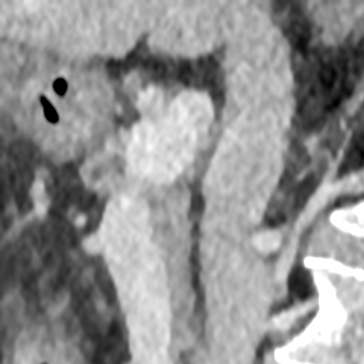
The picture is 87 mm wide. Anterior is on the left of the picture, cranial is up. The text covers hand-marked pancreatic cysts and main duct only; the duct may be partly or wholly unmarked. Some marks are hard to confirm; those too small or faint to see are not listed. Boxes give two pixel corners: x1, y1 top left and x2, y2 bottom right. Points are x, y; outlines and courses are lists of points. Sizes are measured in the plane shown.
Portal venous CT of the pancreas, sagittal reformat, field limited to the pancreas and its surroundings, soft-tissue window.
FINDINGS: This plane shows a cyst in the pancreas, about 4 mm. The main pancreatic duct is cut across, about 3 mm in caliber. Cyst at (96, 172). Main duct: (116, 162).
Summary: 4 mm cyst in the pancreas. Main duct up to about 3 mm wide where seen.